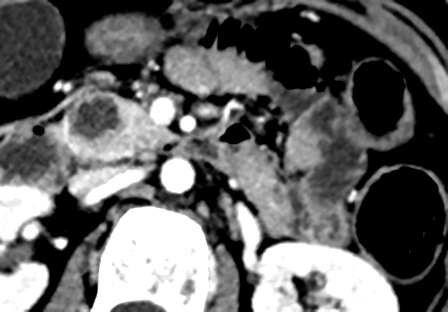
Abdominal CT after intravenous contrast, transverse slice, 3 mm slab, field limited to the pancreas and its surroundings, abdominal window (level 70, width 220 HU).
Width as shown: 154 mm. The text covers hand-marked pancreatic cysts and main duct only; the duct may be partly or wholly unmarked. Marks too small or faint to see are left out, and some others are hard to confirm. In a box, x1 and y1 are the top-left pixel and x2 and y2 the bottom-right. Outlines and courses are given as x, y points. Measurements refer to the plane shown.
A cyst is seen in the pancreas; it measures about 18 by 14 mm here. Its attenuation is about 25 HU. Cyst at x1=71 y1=98 x2=122 y2=140.